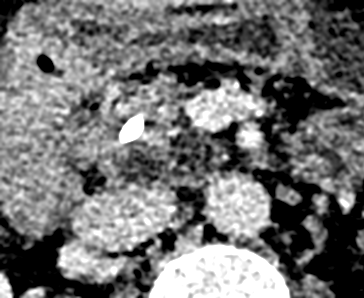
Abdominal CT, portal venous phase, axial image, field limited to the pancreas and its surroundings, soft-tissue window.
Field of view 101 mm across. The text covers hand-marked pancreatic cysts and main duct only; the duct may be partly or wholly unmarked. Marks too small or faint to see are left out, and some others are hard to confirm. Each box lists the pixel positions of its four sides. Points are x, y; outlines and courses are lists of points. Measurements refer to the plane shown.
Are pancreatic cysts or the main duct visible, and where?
This slice shows a cystic lesion in the pancreas, about 2.7 x 1.2 cm. It measures about 15 HU. Outline of the cyst: (193, 129) (197, 131) (199, 139) (212, 150) (207, 169) (200, 168) (192, 174) (182, 167) (179, 173) (170, 172) (165, 178) (150, 185) (131, 183) (120, 175) (119, 162) (132, 148) (144, 151) (153, 148) (165, 161) (167, 167) (173, 168) (176, 162) (170, 154) (171, 140) (178, 134).